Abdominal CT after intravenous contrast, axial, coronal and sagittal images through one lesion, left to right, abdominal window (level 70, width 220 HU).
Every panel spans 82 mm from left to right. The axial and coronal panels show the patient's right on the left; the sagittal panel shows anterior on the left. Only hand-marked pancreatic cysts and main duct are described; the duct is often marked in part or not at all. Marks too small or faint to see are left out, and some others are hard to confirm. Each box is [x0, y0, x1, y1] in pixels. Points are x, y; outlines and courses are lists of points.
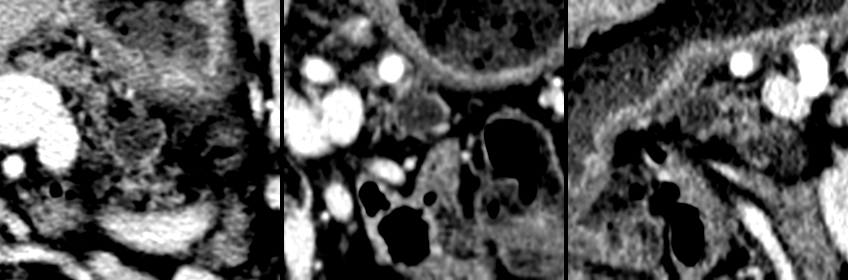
Description: Pancreatic cyst, seen in three planes. Here it spans about 14 mm from side to side, 13 mm from front to back and 12 mm from top to bottom. One further cyst is also in view. The attenuation of the central lesion is about 5 HU. Position of the cyst on the axial panel: [113, 118, 160, 159]. Cyst on the coronal panel at [397, 95, 442, 130]. Position of the cyst on the sagittal panel: [677, 92, 719, 132].
Conclusion: 14 mm cyst in the pancreas.